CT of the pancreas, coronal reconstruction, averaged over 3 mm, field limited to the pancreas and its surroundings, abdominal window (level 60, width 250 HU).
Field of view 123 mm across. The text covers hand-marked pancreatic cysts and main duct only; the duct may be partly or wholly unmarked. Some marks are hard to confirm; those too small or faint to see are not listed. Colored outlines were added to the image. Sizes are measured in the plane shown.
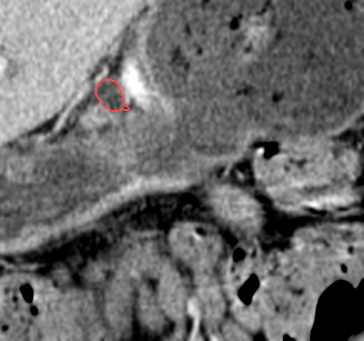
- Outlines: The structure outlined in red is a cystic lesion of the pancreas.
- Cysts: There is a pancreatic cystic lesion, measuring about 13 x 8 mm on this plane.
- Measurements: Its attenuation is about 20 HU; the surrounding tissue measures about 75 HU.
- Impression: Cystic lesion in the pancreas.